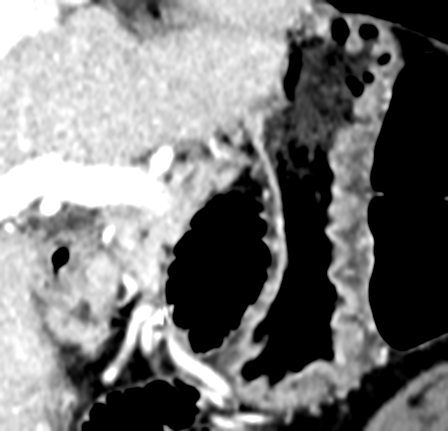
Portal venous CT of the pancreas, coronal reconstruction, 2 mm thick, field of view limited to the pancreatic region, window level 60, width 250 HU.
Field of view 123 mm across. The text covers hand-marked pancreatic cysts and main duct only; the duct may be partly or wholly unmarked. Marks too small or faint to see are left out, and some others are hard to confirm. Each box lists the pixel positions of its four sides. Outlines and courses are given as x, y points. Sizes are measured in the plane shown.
Findings: There is a pancreatic cyst, measuring about 7 by 6 mm on this plane. The main duct is cut in two separate segments on this plane, about 2 mm in diameter. Cyst at left=67, top=301, right=89, bottom=323. First duct segment: (144, 233). Second duct segment at (189, 178).
Impression: Pancreatic cyst. Main pancreatic duct up to about 2 mm in this view.